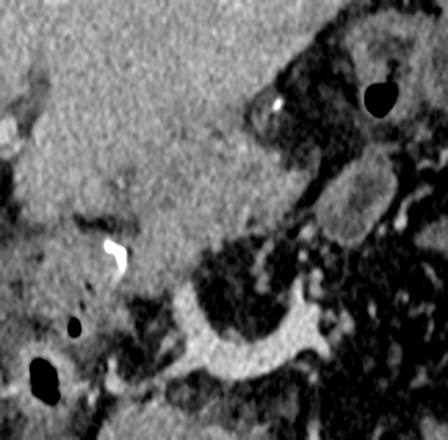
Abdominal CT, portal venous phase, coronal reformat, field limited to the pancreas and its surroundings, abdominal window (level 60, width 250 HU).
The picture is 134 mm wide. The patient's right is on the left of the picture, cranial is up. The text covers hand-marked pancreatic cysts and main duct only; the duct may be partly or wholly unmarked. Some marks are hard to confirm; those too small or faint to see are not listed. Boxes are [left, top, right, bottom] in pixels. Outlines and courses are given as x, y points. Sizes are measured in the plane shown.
On this image: This plane does not pass through a cyst. An 8 mm stretch of the main pancreatic duct lies in the plane, about 2 mm wide. Course of the main duct: 241,176 256,167.
IMPRESSION: Main pancreatic duct up to about 2 mm in this view.